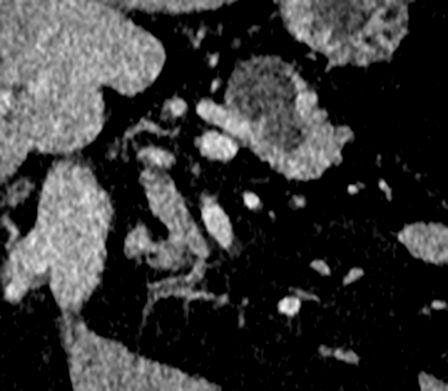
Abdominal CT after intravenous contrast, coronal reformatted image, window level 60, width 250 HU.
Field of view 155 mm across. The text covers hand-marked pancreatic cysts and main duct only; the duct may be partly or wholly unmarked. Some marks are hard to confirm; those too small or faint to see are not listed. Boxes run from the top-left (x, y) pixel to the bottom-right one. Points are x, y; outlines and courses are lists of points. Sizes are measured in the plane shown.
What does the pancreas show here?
Pancreatic cyst, about 37 x 23 mm in this plane. Its attenuation is about 10 HU. Position of the cyst: (228, 55) to (305, 154).